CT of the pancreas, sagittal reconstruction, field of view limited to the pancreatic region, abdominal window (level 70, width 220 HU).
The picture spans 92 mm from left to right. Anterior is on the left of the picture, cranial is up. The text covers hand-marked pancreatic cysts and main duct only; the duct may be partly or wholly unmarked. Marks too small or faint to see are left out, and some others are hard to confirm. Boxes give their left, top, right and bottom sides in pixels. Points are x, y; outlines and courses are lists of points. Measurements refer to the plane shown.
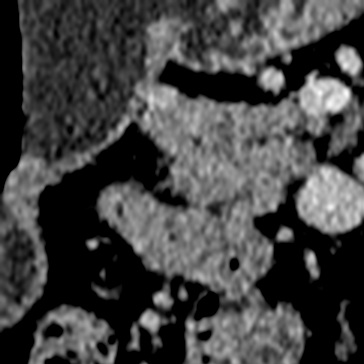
On this image: A cystic lesion is seen in the pancreas; it measures about 4 mm here. Position of the cyst: (197, 141).
Impression: 4 mm cystic lesion in the pancreas.